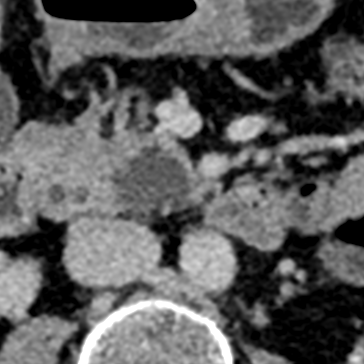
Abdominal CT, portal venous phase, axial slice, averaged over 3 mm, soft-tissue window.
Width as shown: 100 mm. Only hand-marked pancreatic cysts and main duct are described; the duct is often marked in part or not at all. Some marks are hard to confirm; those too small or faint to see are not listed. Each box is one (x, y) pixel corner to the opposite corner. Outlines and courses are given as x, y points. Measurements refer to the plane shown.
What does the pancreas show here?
There is a pancreatic cyst, measuring about 2.2 x 1.9 cm on this slice. It measures about 10 HU. Cyst: (112, 143) to (189, 219).